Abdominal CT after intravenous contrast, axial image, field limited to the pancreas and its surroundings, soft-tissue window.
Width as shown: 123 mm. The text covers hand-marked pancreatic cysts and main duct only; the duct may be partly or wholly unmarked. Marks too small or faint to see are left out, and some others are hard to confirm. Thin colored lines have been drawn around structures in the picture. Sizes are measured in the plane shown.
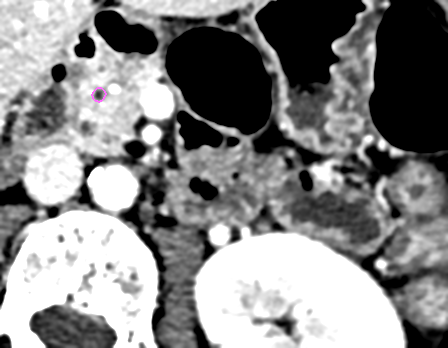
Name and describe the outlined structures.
The pink outline marks a pancreatic cyst. There is a pancreatic cyst, measuring about 4 mm on this slice.